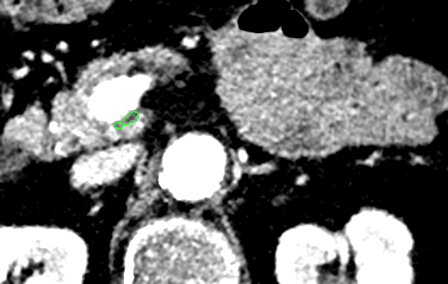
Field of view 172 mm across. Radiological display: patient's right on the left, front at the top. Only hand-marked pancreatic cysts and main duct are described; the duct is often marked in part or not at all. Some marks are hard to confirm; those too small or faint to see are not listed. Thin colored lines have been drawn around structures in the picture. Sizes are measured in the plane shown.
Abdominal CT, portal venous phase, axial image, 3 mm thick, abdominal window (level 50, width 250 HU).
Description: The green outline marks a pancreatic cyst. This slice shows a cyst in the pancreas, about 10 x 3 mm.
IMPRESSION: Cyst in the pancreas.